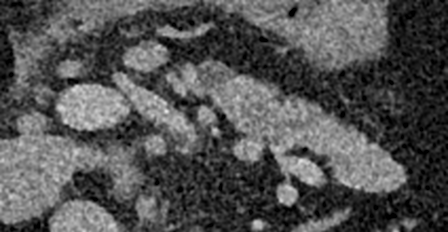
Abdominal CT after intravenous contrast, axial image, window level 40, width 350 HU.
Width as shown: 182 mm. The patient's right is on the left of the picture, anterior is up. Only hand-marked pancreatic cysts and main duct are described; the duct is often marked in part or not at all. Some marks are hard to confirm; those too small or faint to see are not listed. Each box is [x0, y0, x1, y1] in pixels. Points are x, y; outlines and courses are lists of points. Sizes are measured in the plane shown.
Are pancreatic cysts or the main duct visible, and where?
Pancreatic cyst, about 1.3 x 1.0 cm in this plane. Its attenuation is about 5 HU. The edge of the cyst runs through 205,66 212,66 216,69 225,70 227,72 225,82 222,84 217,84 212,88 205,88 201,86 197,79 197,71.